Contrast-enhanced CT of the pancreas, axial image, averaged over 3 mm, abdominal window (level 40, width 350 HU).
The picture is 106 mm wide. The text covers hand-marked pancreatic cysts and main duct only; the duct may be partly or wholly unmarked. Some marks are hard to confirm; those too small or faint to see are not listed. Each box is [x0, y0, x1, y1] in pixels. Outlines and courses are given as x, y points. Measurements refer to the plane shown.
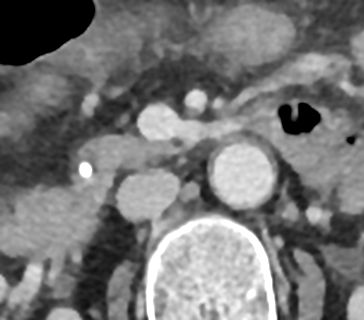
{"cysts": "There is a pancreatic cyst, measuring about 4 mm on this slice.", "position": "Position of the cyst: (90, 153).", "impression": "Pancreatic cyst."}